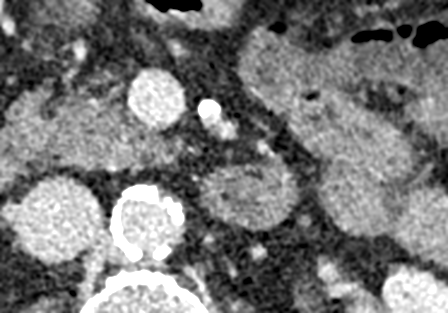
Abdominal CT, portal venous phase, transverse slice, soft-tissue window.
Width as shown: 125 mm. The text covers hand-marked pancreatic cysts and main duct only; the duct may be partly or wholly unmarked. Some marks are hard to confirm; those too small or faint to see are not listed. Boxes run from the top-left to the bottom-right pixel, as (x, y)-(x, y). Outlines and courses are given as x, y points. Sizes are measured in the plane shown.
- Cysts: One pancreatic cyst appears as two separate parts on this slice. From left to right on the picture: The first measures about 6 x 5 mm. The second measures about 5 mm.
- Position: Position of the first part: (39, 141)-(58, 159). Second part at (80, 124)-(93, 141).
- Impression: Pancreatic cyst.